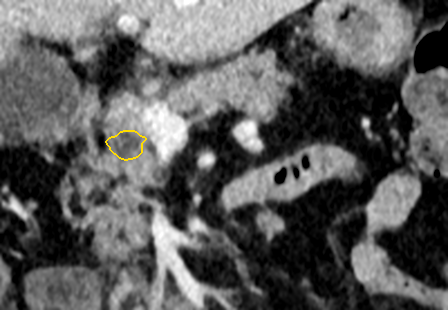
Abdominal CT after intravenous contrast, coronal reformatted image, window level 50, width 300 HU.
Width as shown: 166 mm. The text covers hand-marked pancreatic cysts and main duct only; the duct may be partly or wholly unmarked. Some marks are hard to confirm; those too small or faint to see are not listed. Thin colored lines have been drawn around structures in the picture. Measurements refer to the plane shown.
The structure outlined in yellow is a cystic lesion of the pancreas. Pancreatic cyst, about 14 x 10 mm in this plane. Its attenuation is about 20 HU; the surrounding tissue measures about 80 HU.